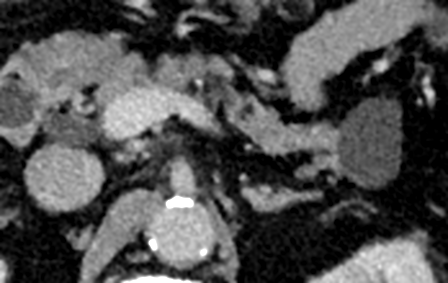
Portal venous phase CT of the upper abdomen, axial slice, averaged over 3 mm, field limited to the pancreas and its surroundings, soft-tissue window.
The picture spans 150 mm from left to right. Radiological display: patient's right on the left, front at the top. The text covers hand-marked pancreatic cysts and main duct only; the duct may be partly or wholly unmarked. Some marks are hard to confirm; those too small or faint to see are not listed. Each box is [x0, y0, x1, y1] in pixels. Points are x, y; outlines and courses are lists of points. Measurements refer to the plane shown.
{"cysts": "A cystic lesion is seen in the pancreas; it measures about 32 by 23 mm here.", "measurements": "It measures about -5 HU.", "position": "The edge of the cyst runs through 372,97 395,99 401,108 402,114 401,128 403,132 403,140 399,172 397,176 388,184 378,189 364,187 356,183 348,175 347,171 340,163 337,154 338,132 348,112 363,100.", "impression": "Cystic lesion in the pancreas."}